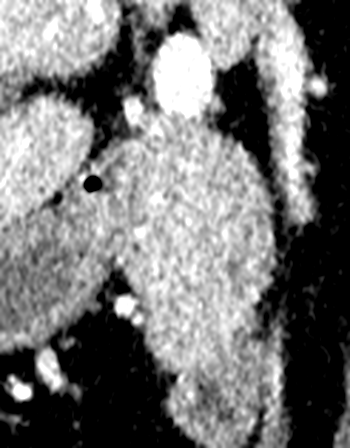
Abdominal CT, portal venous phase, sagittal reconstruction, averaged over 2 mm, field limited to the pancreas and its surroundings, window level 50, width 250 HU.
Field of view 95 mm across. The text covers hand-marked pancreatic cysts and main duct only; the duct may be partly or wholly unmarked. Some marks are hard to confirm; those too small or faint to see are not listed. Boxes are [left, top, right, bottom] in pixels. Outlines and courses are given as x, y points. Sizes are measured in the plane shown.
- Cysts: No pancreatic cyst is seen on this plane.
- Main duct: The main pancreatic duct is cut across, about 3 mm wide.
- Position: Main duct: (233, 264).
- Impression: Main duct up to about 3 mm wide where seen.